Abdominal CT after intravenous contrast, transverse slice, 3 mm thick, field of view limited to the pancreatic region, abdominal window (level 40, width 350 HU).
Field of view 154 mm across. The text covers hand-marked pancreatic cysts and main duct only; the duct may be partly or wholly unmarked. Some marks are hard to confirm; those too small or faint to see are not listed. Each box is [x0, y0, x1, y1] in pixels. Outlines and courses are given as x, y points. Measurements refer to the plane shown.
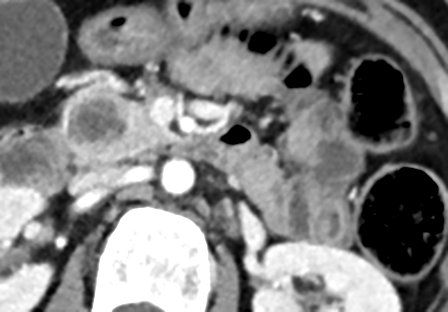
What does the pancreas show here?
There is a pancreatic cyst, measuring about 2.0 x 1.5 cm on this slice. It measures about 30 HU, against about 125 HU in the tissue around it. The edge of the cyst runs through 97,100 110,101 114,105 117,116 124,123 124,130 118,137 107,142 89,142 85,140 78,142 70,134 69,130 71,124 80,111 91,102.